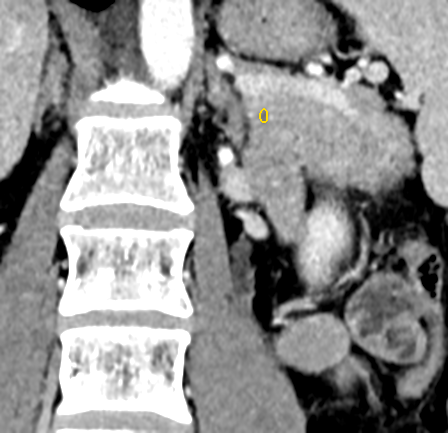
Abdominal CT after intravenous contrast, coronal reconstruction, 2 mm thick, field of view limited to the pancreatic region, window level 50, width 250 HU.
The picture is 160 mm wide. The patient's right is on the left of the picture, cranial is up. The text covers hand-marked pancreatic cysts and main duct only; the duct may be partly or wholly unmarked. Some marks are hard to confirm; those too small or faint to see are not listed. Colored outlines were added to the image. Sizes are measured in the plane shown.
FINDINGS: The yellow outline marks a pancreatic cyst. This plane shows a cystic lesion in the pancreas, about 4 mm.
Summary: Cystic lesion in the pancreas.